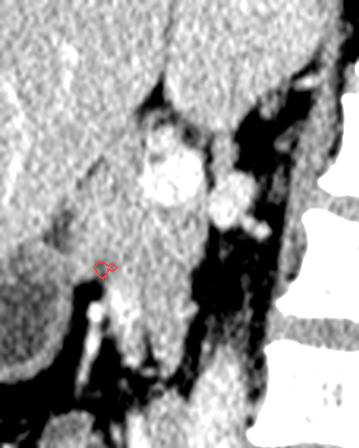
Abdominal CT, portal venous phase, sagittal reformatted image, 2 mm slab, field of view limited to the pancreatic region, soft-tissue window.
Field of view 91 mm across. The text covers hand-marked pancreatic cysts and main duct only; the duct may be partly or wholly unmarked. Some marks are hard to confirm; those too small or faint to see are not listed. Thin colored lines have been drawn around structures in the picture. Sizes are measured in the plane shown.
{"outlines": "The structure outlined in red is a cystic lesion of the pancreas.", "cysts": "A cyst is seen in the pancreas; it measures about 5 mm here.", "impression": "Cyst in the pancreas."}